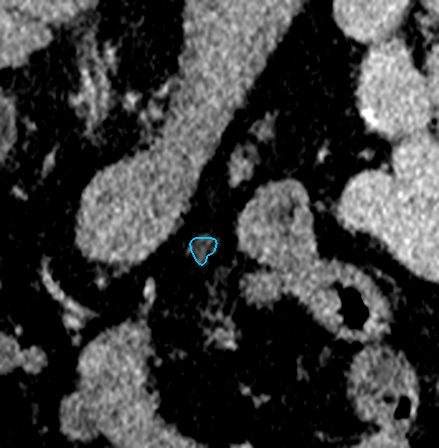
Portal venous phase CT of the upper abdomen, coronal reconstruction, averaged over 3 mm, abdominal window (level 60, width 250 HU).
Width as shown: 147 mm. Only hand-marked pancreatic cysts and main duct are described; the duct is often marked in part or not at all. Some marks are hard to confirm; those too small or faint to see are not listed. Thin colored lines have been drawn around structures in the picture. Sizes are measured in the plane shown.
The structure outlined in blue is a cystic lesion of the pancreas. Pancreatic cyst, about 9 by 8 mm in this plane.